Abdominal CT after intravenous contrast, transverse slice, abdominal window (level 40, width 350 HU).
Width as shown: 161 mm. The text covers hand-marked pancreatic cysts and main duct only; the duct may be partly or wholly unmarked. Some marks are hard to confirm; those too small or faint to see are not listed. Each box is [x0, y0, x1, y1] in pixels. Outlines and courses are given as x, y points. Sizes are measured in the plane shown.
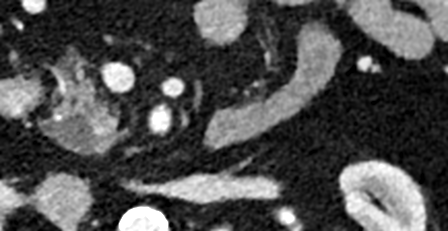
This slice shows a cystic lesion in the pancreas, about 16 x 12 mm. Its attenuation is about 20 HU. The main pancreatic duct is cut across, about 2 mm in diameter. Position of the cyst: [59, 113, 100, 150]. Position of the main duct: (86, 105).